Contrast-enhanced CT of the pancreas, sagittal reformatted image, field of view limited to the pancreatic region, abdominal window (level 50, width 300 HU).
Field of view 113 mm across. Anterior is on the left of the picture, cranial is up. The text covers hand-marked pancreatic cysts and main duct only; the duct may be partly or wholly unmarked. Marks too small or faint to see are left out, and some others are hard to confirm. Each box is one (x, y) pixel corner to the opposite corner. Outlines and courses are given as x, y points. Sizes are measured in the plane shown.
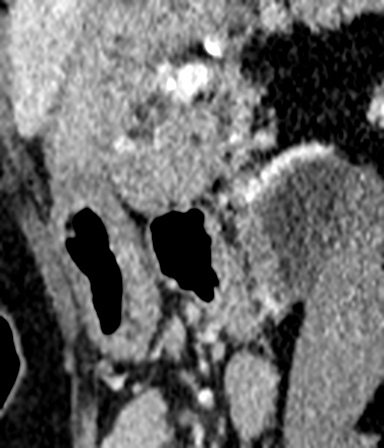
Findings: This plane shows a cystic lesion in the pancreas, about 4 mm. The main pancreatic duct is cut across, about 3 mm in diameter. Cyst: (196, 139). Position of the main duct: (140, 172).
Impression: Pancreatic cystic lesion, up to 4 mm. Main duct up to about 3 mm wide where seen.